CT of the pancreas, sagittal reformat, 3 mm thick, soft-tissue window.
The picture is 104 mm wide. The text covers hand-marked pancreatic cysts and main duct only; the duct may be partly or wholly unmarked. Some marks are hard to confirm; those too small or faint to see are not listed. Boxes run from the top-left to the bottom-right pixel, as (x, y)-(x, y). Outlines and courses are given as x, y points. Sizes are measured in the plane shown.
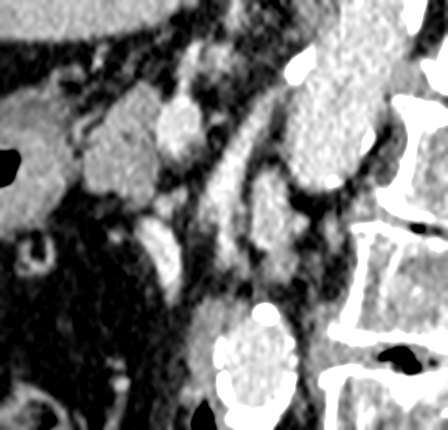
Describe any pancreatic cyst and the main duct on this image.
This plane does not pass through a cyst. The main duct crosses this plane, about 2 mm in diameter. Main duct at (128, 138).